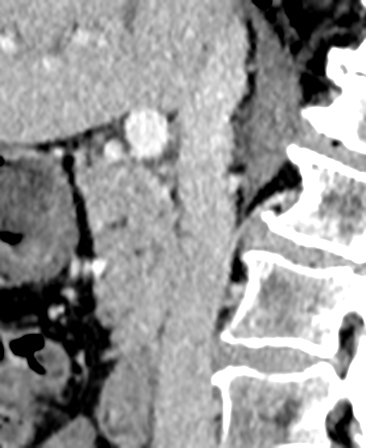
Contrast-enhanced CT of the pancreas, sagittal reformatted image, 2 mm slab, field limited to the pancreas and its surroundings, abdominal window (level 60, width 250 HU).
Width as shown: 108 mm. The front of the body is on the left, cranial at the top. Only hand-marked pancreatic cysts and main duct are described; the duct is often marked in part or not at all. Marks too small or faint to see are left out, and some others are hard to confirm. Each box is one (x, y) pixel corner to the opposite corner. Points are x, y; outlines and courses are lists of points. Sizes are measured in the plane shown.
This plane shows a cystic lesion in the pancreas, about 5 mm. The main duct crosses this plane, about 3 mm in diameter. Cyst at (122, 221). Position of the main duct: (155, 249).